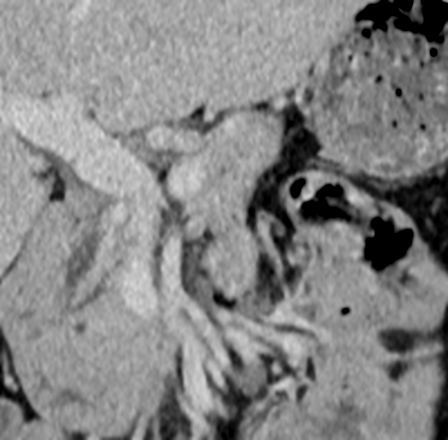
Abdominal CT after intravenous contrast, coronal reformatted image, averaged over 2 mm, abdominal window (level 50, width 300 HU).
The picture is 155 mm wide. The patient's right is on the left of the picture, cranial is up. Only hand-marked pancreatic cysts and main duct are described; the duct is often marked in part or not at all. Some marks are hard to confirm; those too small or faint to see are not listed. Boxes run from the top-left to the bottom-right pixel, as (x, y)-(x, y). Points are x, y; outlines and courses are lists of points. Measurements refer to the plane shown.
This plane shows a cystic lesion in the pancreas, about 4 mm. The distance from it to the main pancreatic duct is about 4 mm. The main pancreatic duct meets this plane in two places, about 3 mm in caliber. Position of the cyst: (79, 327). Course of the first duct segment: (80, 307) (91, 296) (105, 275). Second duct segment at (222, 171).